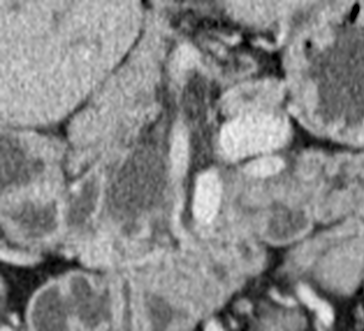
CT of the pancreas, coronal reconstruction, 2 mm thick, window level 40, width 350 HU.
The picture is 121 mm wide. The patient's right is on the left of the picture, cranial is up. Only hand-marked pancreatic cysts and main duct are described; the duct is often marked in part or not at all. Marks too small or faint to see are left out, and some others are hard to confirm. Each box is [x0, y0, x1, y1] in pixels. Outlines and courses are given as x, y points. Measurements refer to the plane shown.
- Cysts: There is a pancreatic cystic lesion, measuring about 30 by 20 mm on this plane.
- Measurements: It measures about 5 HU.
- Main duct: The main pancreatic duct is cut across, about 3 mm in diameter.
- Position: Position of the cyst: [99, 147, 167, 234]. Main duct at (247, 96).
- Impression: 30 mm cystic lesion in the pancreas. Main duct up to about 3 mm wide where seen.